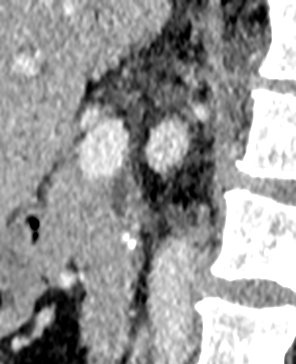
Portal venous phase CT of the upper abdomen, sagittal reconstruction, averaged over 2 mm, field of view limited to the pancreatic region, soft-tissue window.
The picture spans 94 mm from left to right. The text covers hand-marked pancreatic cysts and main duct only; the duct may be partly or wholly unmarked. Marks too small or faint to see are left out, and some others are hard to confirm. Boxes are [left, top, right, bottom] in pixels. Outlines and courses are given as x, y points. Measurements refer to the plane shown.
Findings: There is a pancreatic cystic lesion, measuring about 12 by 6 mm on this plane. It lies about 6 mm from the main duct. The main pancreatic duct is cut across, about 2 mm in caliber. The edge of the cyst runs through 117,179 123,180 126,192 124,209 121,215 116,214 112,209 110,198 113,184. Main duct at (88, 208).
Conclusion: 12 mm cystic lesion in the pancreas. Main duct up to about 2 mm wide where seen.